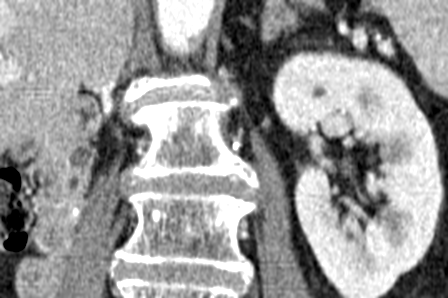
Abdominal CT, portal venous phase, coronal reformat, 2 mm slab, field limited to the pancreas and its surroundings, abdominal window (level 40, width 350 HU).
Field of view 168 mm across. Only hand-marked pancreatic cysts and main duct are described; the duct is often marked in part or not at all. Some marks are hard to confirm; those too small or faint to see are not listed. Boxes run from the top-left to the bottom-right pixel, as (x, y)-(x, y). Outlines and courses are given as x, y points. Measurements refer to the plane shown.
On this image: No pancreatic cyst is seen on this plane. The main pancreatic duct is cut across, about 4 mm wide. Main duct at (73, 183).
Conclusion: Main duct up to about 4 mm wide where seen.